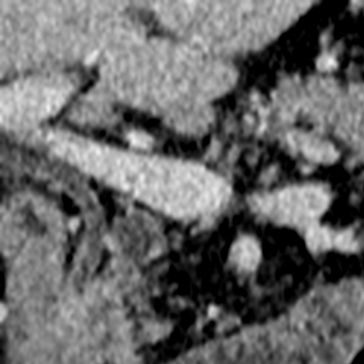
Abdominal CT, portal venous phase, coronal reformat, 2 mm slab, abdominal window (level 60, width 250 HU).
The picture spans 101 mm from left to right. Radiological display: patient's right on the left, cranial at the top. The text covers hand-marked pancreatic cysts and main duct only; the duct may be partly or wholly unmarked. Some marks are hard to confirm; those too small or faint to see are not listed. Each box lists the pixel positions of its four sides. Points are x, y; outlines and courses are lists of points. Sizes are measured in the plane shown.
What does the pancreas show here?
This plane shows a cystic lesion in the pancreas, about 12 by 11 mm. Its attenuation is about 10 HU; the surrounding tissue measures about 30 HU. Cyst: left=114, top=225, right=155, bottom=265.